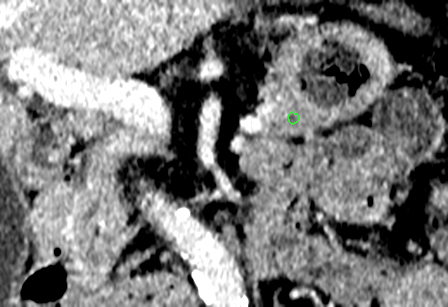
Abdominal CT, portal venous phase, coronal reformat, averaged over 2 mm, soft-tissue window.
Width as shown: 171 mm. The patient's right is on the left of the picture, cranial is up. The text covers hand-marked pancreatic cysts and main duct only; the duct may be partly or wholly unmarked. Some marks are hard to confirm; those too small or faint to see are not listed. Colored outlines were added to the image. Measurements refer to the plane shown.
FINDINGS: The structure outlined in green is the main pancreatic duct. This plane does not pass through a cyst. The main pancreatic duct is cut across, about 3 mm wide.
IMPRESSION: Main pancreatic duct up to about 3 mm in this view.